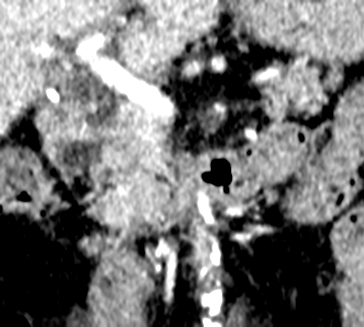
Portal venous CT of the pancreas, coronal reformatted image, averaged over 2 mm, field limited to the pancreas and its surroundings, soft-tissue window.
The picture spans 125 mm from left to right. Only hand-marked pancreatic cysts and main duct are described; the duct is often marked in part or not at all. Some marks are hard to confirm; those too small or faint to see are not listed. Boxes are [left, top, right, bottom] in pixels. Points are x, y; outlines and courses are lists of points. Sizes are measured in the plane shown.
Findings: One pancreatic cyst appears as two separate parts on this plane. From left to right on the picture: The first is about 17 x 11 mm. The second measures about 4 mm. The first measures about 15 HU. The edge of the first part runs through 74,141 99,141 101,143 101,154 99,161 93,164 86,171 81,169 72,169 68,166 62,165 56,159 55,156 58,151 57,143. Position of the second part: (106, 173).
Impression: Pancreatic cyst.